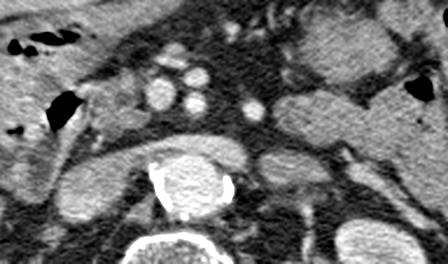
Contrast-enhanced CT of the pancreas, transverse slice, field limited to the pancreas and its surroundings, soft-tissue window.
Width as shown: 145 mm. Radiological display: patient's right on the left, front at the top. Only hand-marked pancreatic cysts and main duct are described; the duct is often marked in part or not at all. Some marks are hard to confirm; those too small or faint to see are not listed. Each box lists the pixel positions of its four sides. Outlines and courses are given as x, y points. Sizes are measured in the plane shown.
No pancreatic cyst is seen on this slice. The main duct crosses this plane, about 4 mm wide. Main duct: (120, 99).